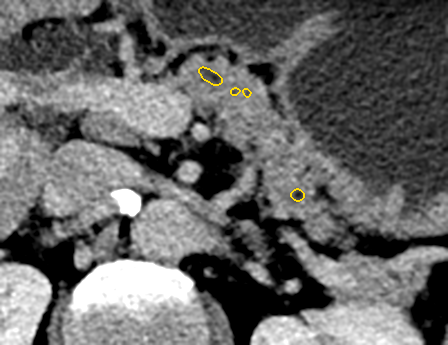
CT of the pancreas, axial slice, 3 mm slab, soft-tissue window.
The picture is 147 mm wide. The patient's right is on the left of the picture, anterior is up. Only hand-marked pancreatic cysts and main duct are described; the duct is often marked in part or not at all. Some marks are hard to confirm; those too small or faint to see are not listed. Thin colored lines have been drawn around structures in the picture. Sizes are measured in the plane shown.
- Outlines: The yellow outline marks the main pancreatic duct.
- Cysts: This slice does not pass through a cyst.
- Main duct: The main pancreatic duct meets this plane in three places, about 4 mm in caliber.
- Impression: Main duct up to about 4 mm wide where seen.